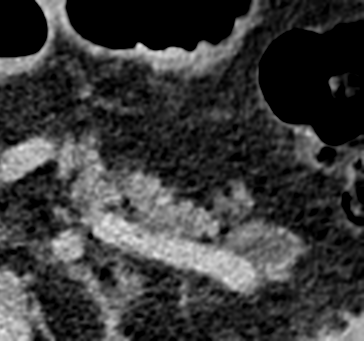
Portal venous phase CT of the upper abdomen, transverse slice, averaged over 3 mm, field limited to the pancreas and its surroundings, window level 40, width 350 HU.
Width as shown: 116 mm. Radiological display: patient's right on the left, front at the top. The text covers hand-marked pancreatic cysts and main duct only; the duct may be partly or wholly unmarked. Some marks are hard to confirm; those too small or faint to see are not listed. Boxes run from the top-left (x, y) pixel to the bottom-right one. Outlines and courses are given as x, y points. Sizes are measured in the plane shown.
A cyst is seen in the pancreas; it measures about 19 x 11 mm here. It measures about 5 HU. Cyst: (235, 229) to (292, 264).